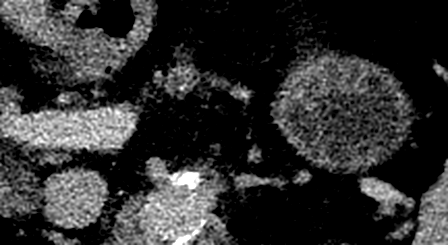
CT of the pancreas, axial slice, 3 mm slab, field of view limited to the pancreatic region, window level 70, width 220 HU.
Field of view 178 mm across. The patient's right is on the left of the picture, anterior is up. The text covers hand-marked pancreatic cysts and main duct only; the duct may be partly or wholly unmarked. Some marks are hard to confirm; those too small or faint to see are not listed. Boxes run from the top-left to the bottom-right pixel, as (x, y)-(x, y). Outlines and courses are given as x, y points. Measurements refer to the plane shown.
- Cysts: Pancreatic cystic lesion, about 5 mm in this plane.
- Position: Cyst at (178, 48)-(187, 59).
- Impression: Pancreatic cystic lesion.